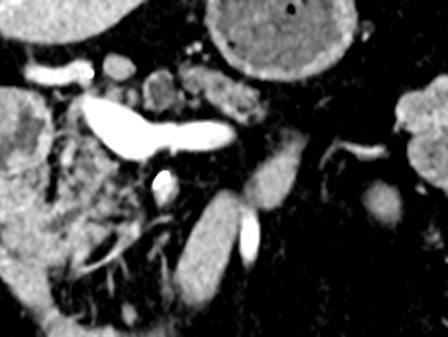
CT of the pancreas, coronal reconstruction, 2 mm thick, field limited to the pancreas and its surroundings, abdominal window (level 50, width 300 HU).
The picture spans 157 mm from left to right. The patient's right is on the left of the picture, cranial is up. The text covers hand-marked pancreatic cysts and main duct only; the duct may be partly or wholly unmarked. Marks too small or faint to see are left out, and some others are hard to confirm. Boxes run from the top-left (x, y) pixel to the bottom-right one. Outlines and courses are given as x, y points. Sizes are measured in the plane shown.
- Cysts: This plane shows a cystic lesion in the pancreas, about 7 by 4 mm.
- Main duct: The main pancreatic duct is cut across, about 2 mm in caliber.
- Position: Cyst: (151, 79) to (170, 88). Position of the main duct: (219, 86).
- Impression: 7 mm cystic lesion in the pancreas. Main pancreatic duct up to about 2 mm in this view.